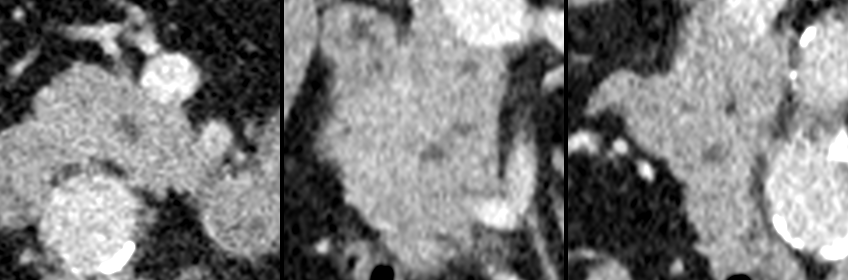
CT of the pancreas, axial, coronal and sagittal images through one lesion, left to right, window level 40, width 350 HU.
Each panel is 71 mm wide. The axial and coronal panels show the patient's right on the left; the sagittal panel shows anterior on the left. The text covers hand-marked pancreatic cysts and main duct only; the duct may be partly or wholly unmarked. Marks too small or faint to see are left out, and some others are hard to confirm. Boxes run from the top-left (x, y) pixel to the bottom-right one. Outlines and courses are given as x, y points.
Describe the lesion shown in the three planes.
Pancreatic cystic lesion, seen in three planes. Here it spans about 7 mm from side to side, 8 mm from front to back and 6 mm from top to bottom. The main duct can be seen on the coronal and sagittal panels, about 4 mm in diameter. The edge of the cyst on the axial panel runs through 122,114 133,117 138,127 138,138 133,143 127,141 114,129 114,122. Position of the cyst on the coronal panel: (420, 142) to (445, 164). Position of the cyst on the sagittal panel: (701, 143) to (727, 166).